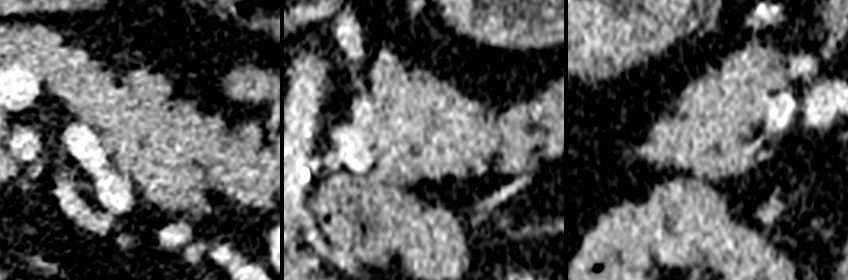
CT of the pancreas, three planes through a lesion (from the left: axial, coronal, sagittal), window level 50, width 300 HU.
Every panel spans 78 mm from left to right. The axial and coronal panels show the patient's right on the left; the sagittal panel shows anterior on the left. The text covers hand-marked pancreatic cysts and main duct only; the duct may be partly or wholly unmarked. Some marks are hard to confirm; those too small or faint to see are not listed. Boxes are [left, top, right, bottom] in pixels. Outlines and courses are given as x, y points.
The three planes cross in a pancreatic cyst. Dimensions on these planes: 3 (transverse) x 4 (AP) x 5 (craniocaudal) mm. The main duct can be seen on the axial panel, about 4 mm in diameter. Position of the cyst on the axial panel: (142, 143). Cyst on the coronal panel at [407, 141, 418, 158]. Cyst on the sagittal panel: [707, 139, 721, 156].